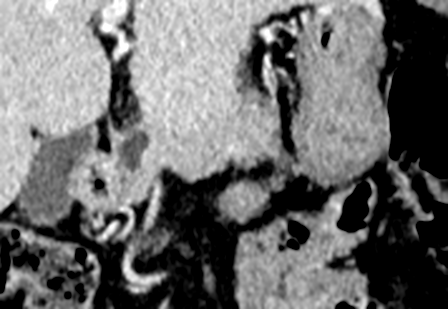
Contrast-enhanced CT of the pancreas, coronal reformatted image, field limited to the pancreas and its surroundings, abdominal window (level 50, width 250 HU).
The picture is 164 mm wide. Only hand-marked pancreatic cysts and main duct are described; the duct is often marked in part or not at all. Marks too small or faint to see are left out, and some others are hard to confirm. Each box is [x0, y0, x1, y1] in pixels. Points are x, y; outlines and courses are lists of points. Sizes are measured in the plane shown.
- Cysts: Pancreatic cyst, about 16 by 10 mm in this plane.
- Measurements: It measures about 15 HU.
- Position: Cyst: [119, 128, 148, 170].
- Impression: Pancreatic cyst, up to 16 mm.